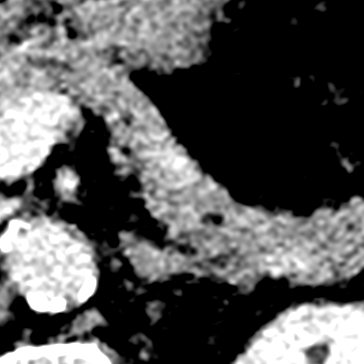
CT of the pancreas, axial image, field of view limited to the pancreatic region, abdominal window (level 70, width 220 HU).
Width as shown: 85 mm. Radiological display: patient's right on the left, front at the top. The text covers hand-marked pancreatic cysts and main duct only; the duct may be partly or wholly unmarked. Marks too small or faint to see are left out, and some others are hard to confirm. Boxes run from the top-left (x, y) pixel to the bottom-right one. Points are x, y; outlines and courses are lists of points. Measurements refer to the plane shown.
A cyst is seen in the pancreas; it measures about 5 mm here. The main pancreatic duct runs in this plane for about 11 mm, about 2 mm in caliber. Cyst: (213, 217). Course of the main duct: 35,61 68,67.